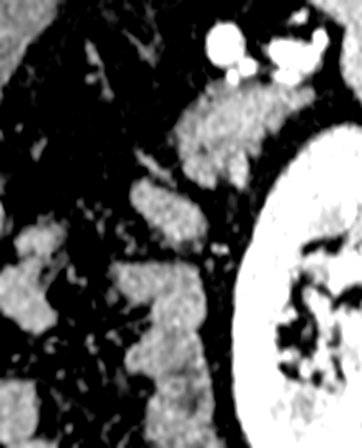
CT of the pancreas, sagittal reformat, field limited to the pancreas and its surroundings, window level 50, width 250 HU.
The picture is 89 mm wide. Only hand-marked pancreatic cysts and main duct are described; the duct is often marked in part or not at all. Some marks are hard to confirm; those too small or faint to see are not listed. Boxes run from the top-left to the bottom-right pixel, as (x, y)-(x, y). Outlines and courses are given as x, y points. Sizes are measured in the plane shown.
Findings: This plane shows a cystic lesion in the pancreas, about 4 mm. Cyst: (202, 150).
Summary: 4 mm cystic lesion in the pancreas.